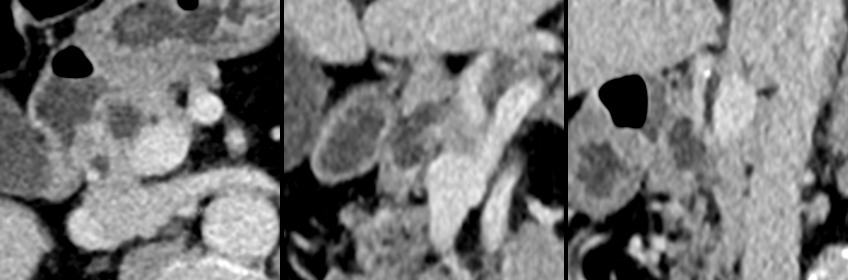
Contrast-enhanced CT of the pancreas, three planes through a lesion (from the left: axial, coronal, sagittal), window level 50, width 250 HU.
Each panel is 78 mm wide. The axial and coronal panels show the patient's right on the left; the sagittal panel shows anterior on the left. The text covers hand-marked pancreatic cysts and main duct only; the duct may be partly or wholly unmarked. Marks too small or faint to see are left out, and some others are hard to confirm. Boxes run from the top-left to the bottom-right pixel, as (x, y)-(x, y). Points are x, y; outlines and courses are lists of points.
All three panels show a cyst in the pancreas. Here it spans about 14 mm from side to side, 11 mm from front to back and 19 mm from top to bottom. Its attenuation is about 10 HU; the surrounding tissue measures about 70 HU. Position of the cyst on the axial panel: (107, 103)-(140, 138). Cyst on the coronal panel: (386, 104)-(436, 170). Position of the cyst on the sagittal panel: (667, 122)-(706, 172).